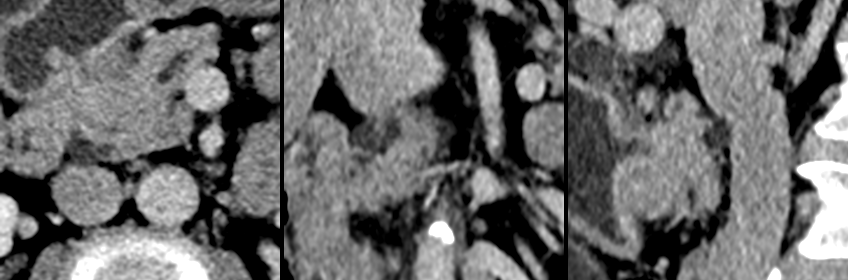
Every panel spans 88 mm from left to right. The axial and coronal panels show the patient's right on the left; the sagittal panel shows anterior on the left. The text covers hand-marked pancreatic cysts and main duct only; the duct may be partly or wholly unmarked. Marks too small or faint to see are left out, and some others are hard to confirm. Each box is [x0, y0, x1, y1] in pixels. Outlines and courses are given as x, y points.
Abdominal CT, portal venous phase, three planes through a lesion (from the left: axial, coronal, sagittal), abdominal window (level 70, width 220 HU).
{"lesion": "Pancreatic cyst, seen in three planes. On these planes it measures about 15 mm transverse, 8 mm anteroposterior and 11 mm craniocaudal.", "measurements": "It measures about 10 HU, against about 70 HU in the tissue around it.", "main duct": "The main pancreatic duct is visible on the axial panel, about 5 mm in diameter.", "position": "Outline of the cyst on the axial panel: 74,139 87,140 97,149 108,145 110,148 106,153 100,154 94,164 77,164 69,157 69,145. Outline of the cyst on the coronal panel: 390,122 397,123 399,133 395,138 386,143 384,152 372,155 354,143 352,133 376,132 382,137 386,130 386,124. Outline of the cyst on the sagittal panel: 707,130 726,130 729,136 729,144 719,149 710,148 704,141 703,135.", "impression": "15 mm cyst in the pancreas."}